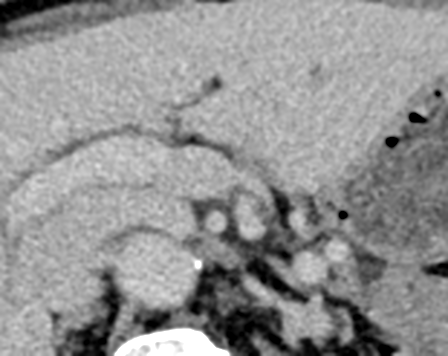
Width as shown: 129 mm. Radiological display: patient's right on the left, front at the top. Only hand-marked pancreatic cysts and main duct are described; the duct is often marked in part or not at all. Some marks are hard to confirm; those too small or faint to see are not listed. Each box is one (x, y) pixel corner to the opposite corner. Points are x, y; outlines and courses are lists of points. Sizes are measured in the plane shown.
Portal venous CT of the pancreas, transverse slice, averaged over 3 mm, window level 50, width 250 HU.
A cyst is seen in the pancreas; it measures about 7 x 6 mm here. Cyst at (358, 262) to (380, 283).